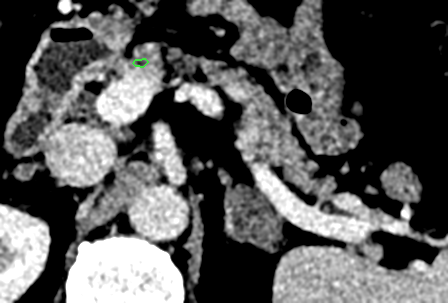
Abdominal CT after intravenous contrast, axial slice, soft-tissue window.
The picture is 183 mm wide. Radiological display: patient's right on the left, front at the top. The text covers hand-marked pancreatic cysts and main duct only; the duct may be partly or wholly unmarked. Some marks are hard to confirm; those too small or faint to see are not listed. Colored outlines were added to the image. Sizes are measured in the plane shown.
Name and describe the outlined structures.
The structure outlined in green is the main pancreatic duct. No pancreatic cyst is seen on this slice. The main duct crosses this plane, about 3 mm in caliber.